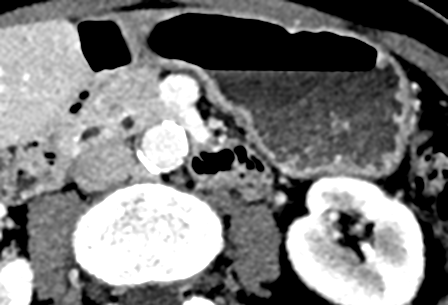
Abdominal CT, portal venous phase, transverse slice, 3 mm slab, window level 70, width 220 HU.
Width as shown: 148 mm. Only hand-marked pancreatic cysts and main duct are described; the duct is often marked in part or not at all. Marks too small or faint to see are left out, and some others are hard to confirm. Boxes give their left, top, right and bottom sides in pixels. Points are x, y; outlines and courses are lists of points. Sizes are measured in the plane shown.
No pancreatic cyst is seen on this slice. The main duct crosses this plane, about 4 mm wide. Main duct at (127, 123).